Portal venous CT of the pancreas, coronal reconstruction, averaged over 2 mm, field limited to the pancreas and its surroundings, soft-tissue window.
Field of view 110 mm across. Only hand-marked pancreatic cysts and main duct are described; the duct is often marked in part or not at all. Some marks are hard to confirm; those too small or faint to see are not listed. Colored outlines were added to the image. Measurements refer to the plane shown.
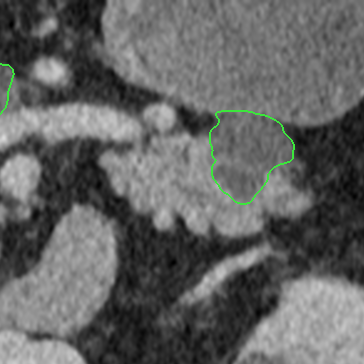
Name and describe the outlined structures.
The green outlines mark pancreatic cysts. There are two pancreatic cysts in view. From left to right on the picture: The first measures about 14 by 4 mm. The picture's edge cuts through the first. The second measures about 29 x 26 mm. The attenuation of the second is about 10 HU.